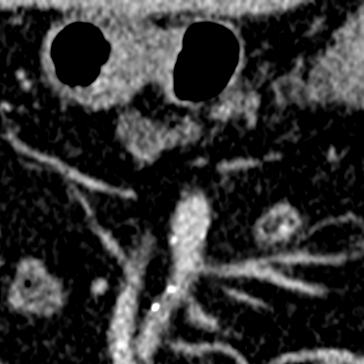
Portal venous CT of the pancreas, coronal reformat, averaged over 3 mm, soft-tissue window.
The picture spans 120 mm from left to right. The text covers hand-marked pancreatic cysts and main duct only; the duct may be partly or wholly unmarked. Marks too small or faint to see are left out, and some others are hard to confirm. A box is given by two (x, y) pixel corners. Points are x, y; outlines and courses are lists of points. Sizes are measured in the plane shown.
Description: This plane shows a cyst in the pancreas, about 1.4 x 1.0 cm. Its attenuation is about 10 HU. Cyst at (118, 111)-(155, 149).
IMPRESSION: Cyst in the pancreas.